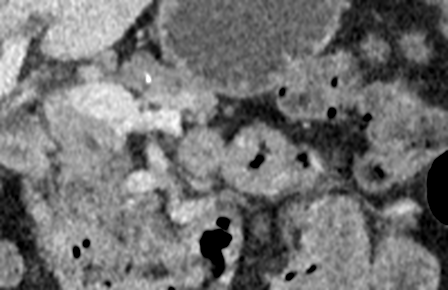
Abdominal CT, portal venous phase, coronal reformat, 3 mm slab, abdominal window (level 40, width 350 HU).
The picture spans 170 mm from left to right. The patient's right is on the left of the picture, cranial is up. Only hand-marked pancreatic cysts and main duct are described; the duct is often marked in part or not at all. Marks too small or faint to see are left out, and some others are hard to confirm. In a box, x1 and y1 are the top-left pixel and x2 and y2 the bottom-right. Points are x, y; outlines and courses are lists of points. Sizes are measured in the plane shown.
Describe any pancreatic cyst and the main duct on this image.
The main pancreatic duct is cut across, about 4 mm wide. Main duct: (91, 144).